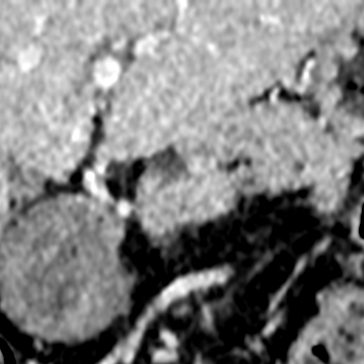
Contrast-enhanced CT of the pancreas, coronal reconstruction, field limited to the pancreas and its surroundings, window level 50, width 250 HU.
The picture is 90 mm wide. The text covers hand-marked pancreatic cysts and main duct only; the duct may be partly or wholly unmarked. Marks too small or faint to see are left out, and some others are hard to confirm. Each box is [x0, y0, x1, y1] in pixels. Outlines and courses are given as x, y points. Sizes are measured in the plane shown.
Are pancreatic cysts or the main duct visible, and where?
There is a pancreatic cystic lesion, measuring about 8 by 3 mm on this plane. Cyst at [220, 153, 249, 173].